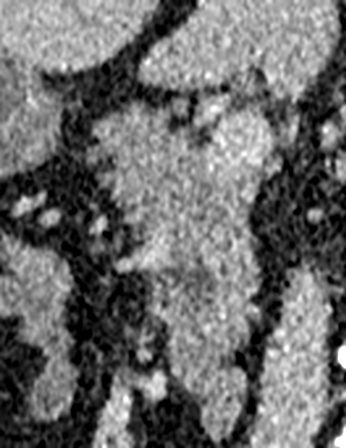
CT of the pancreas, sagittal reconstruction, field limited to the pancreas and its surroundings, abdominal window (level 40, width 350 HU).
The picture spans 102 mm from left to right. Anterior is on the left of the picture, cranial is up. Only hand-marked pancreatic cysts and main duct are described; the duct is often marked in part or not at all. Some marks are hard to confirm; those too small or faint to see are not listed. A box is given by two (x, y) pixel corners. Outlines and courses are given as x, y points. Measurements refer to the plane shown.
- Cysts: There are two pancreatic cystic lesions in view. From left to right on the picture: The first is about 15 x 10 mm. The second measures about 3 mm.
- Measurements: The first measures about 5 HU.
- Position: First cyst: (168, 268)-(214, 302). Second cyst: (209, 186).
- Impression: Two cystic lesions of the pancreas on this image.